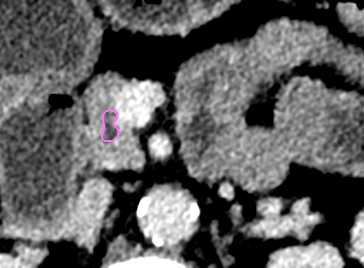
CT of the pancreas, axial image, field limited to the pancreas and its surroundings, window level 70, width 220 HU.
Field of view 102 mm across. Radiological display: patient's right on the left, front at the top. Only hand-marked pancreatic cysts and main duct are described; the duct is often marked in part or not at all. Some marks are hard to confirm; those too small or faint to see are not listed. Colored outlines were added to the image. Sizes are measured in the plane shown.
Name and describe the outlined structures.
The pink outline marks a pancreatic cyst. Pancreatic cyst, about 8 x 4 mm in this plane.